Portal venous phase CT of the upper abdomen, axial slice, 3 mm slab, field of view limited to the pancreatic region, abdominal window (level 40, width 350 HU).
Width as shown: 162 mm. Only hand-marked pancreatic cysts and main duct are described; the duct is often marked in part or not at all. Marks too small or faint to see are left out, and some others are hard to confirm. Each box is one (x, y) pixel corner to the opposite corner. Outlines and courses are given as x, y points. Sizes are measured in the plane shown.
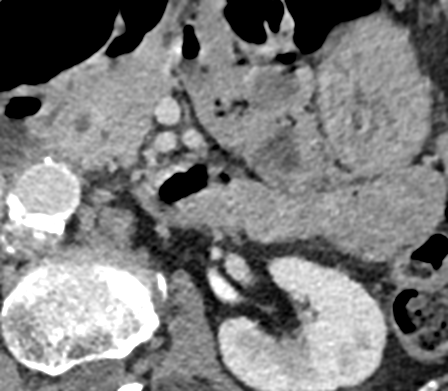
On this image: This slice does not pass through a cyst. The main duct crosses this plane, about 4 mm in caliber. Position of the main duct: (104, 134).
Conclusion: Main pancreatic duct up to about 4 mm in this view.